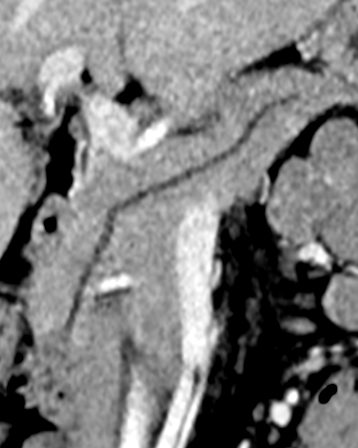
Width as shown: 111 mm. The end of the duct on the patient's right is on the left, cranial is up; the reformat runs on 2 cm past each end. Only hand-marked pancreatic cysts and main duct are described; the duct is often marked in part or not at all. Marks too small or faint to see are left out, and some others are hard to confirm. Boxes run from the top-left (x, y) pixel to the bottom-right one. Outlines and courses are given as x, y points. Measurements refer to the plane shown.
Contrast-enhanced CT of the pancreas, curved planar reformat along the main pancreatic duct, soft-tissue window.
A 110 mm stretch of the main pancreatic duct lies in the plane, about 3 mm wide. Course of the main duct: 64,336 88,269 113,211 180,178 235,147 292,96.